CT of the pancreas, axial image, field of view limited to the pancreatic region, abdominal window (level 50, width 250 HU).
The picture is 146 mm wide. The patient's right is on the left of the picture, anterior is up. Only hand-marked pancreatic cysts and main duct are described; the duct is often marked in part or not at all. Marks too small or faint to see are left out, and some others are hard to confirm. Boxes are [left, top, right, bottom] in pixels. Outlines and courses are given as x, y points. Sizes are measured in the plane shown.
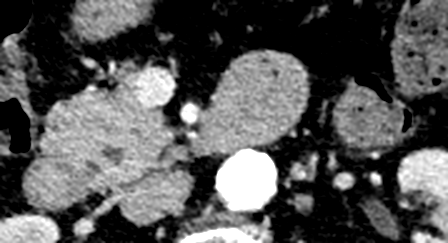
Description: The main pancreatic duct is cut across, about 4 mm in caliber. Position of the main duct: (115, 154).
Conclusion: Main duct up to about 4 mm wide where seen.